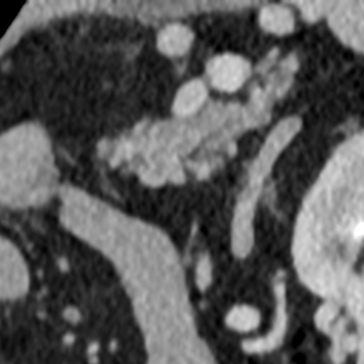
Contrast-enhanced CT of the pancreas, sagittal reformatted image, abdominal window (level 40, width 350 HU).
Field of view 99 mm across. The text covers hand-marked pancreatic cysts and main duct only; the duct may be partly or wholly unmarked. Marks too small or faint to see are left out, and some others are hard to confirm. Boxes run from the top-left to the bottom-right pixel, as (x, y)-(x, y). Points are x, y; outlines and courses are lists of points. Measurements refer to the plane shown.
There is a pancreatic cystic lesion, measuring about 5 mm on this plane. Cyst at (137, 160).